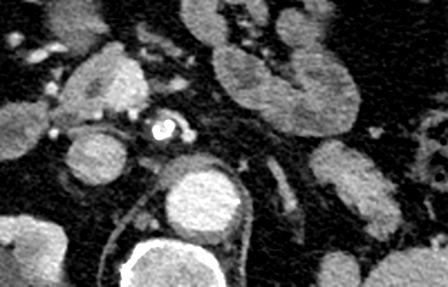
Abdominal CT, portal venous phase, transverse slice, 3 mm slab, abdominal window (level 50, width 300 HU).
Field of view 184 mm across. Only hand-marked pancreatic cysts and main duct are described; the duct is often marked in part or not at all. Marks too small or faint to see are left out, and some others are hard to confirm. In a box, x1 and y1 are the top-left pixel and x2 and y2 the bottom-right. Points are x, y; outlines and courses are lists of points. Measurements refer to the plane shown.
This slice does not pass through a cyst. The main pancreatic duct is cut across, about 5 mm wide. Main duct at (94, 86).